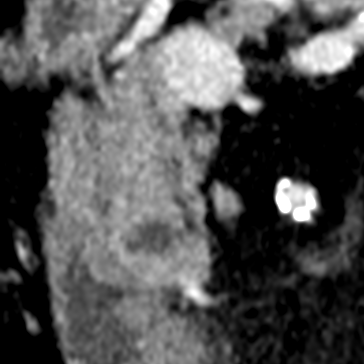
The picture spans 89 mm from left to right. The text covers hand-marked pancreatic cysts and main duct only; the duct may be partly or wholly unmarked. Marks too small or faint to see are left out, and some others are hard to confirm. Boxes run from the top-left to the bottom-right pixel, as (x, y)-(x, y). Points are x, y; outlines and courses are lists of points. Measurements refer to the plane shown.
Abdominal CT after intravenous contrast, coronal reconstruction, 3 mm slab, soft-tissue window.
There are two pancreatic cysts in view. They are listed from left to right on the picture. The first is about 13 x 8 mm. The second measures about 4 mm. The first measures about 15 HU. The main pancreatic duct meets this plane in two places, about 5 mm in caliber. First cyst: (126, 221)-(175, 253). Second cyst: (169, 172). Position of the first duct segment: (152, 102). Second duct segment at (161, 122).